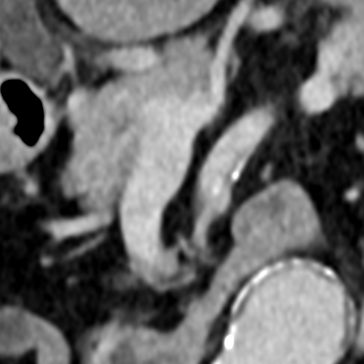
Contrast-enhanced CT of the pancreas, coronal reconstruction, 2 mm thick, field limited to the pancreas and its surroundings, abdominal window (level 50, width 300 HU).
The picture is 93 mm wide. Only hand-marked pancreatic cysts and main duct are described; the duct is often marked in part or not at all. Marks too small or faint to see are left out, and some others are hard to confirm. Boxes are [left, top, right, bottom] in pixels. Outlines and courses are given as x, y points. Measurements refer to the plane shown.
This plane shows a cyst in the pancreas, about 3 mm. The main pancreatic duct is cut across, about 2 mm wide. Cyst: (124, 173). Main duct: (121, 129).